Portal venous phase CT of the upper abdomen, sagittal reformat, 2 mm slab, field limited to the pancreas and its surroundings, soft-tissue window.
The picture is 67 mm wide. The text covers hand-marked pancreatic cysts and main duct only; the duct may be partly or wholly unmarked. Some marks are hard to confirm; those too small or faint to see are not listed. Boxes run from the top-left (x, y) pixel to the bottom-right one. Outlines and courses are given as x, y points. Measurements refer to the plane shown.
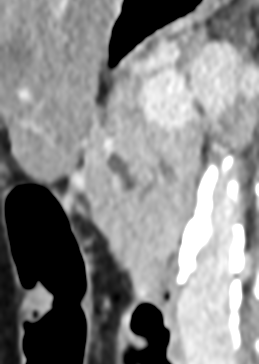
FINDINGS: There is a pancreatic cystic lesion, measuring about 8 by 4 mm on this plane. The distance from it to the main pancreatic duct is about 8 mm. The main duct crosses this plane, about 3 mm wide. Cyst at (107, 153) to (128, 179). Main duct at (165, 169).
IMPRESSION: Pancreatic cystic lesion, up to 8 mm. Main pancreatic duct up to about 3 mm in this view.